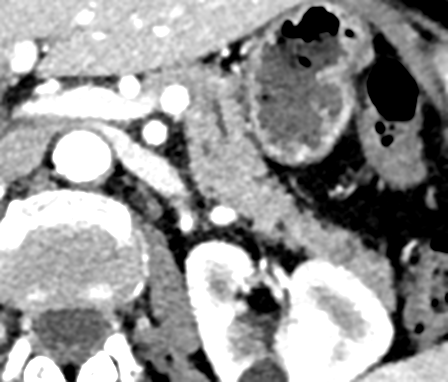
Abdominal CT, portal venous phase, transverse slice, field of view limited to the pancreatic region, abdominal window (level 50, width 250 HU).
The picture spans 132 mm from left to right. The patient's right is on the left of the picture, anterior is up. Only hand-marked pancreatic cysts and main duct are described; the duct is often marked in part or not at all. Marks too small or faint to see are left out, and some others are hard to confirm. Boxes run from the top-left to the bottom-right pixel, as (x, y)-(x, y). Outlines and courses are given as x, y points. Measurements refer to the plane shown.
- Cysts: Pancreatic cyst, about 4 mm in this plane.
- Measurements: It lies about 4 mm from the main duct.
- Main duct: A 14 mm stretch of the main pancreatic duct lies in the plane, about 3 mm wide.
- Position: Cyst: (205, 148). Course of the main duct: (215, 104) (225, 139).
- Impression: 4 mm cyst in the pancreas. Main duct up to about 3 mm wide where seen.